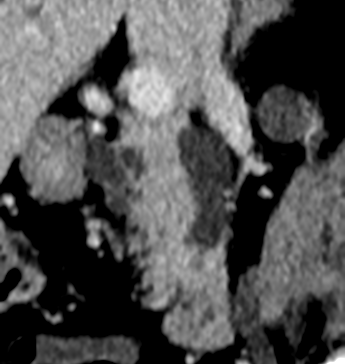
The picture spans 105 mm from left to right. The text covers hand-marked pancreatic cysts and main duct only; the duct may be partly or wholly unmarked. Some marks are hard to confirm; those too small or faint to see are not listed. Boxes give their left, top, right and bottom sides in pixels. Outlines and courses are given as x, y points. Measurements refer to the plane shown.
Abdominal CT after intravenous contrast, sagittal reformat, averaged over 2 mm, field limited to the pancreas and its surroundings, window level 70, width 220 HU.
Description: A cyst is seen in the pancreas; it measures about 25 by 11 mm here. It measures about 10 HU. It comes within 1 mm of the main duct here. The main duct crosses this plane, about 7 mm in caliber. Outline of the cyst: (92, 138) (104, 140) (112, 149) (117, 163) (125, 170) (126, 180) (138, 193) (138, 197) (129, 204) (129, 210) (124, 214) (119, 215) (113, 212) (106, 191) (83, 168) (82, 145). Position of the main duct: (130, 159).
Summary: Pancreatic cyst. Main pancreatic duct up to about 7 mm in this view.